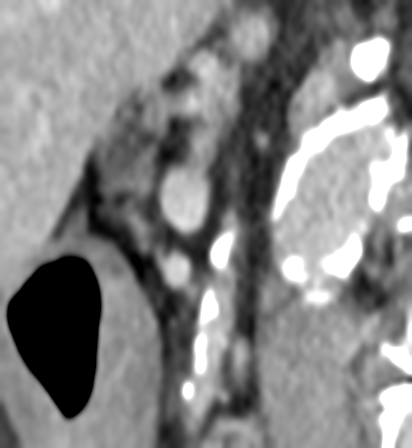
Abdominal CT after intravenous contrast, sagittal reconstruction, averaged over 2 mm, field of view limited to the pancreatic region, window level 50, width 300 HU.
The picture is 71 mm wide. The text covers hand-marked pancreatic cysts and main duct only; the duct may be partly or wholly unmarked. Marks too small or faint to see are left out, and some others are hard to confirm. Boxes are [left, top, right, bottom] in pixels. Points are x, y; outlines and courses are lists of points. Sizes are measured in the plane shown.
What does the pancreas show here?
There is a pancreatic cyst, measuring about 8 x 6 mm on this plane. Cyst at [102, 134, 134, 177].